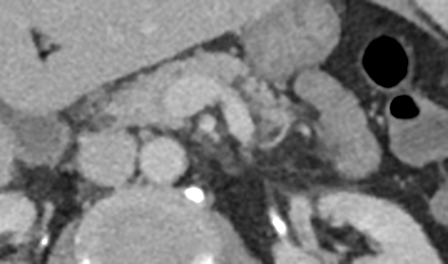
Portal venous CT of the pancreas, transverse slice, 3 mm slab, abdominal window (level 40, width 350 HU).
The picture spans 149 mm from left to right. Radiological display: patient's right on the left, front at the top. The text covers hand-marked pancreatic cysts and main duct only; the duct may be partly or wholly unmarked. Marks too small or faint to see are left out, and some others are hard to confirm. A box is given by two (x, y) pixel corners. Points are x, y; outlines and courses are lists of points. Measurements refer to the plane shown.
Findings: The main duct crosses this plane, about 2 mm wide. Main duct: (178, 73).
Conclusion: Main pancreatic duct up to about 2 mm in this view.